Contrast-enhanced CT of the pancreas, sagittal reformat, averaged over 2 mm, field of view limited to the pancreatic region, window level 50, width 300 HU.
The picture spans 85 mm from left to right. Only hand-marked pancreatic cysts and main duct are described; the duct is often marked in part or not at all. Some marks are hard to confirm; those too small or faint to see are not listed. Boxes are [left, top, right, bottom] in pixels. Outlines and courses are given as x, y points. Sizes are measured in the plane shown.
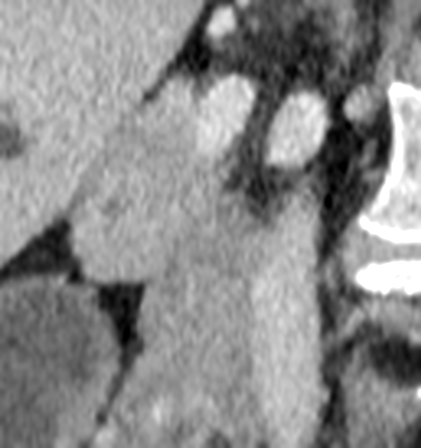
On this image: No pancreatic cyst is seen on this plane. The main duct crosses this plane, about 2 mm wide. Position of the main duct: (112, 210).
Impression: Main pancreatic duct up to about 2 mm in this view.